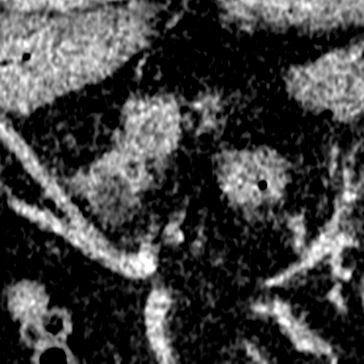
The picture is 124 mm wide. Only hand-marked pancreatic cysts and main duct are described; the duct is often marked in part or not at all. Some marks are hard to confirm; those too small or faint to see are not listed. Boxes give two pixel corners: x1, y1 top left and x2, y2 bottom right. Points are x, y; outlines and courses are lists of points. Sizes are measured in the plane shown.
CT of the pancreas, coronal reformatted image, field limited to the pancreas and its surroundings, soft-tissue window.
- Cysts: This plane shows two cysts in the pancreas. They are listed from left to right on the picture. The first measures about 17 x 14 mm. The second is about 4 mm.
- Measurements: The first measures about 5 HU.
- Position: Outline of the first cyst: 105,176 118,177 128,185 130,190 135,195 133,200 135,207 128,219 112,223 107,222 96,213 98,204 94,199 93,186 100,178. Second cyst at (133, 165).
- Impression: Two cystic lesions of the pancreas on this image.